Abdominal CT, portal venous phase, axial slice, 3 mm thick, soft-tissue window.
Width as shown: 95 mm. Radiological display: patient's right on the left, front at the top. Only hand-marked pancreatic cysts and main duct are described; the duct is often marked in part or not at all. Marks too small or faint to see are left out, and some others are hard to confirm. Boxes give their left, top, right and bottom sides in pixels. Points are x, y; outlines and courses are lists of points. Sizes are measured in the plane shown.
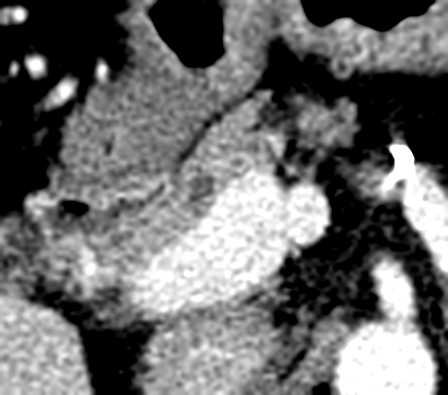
There is a pancreatic cyst, measuring about 6 x 5 mm on this slice. Cyst: left=190, top=175, right=214, bottom=200.